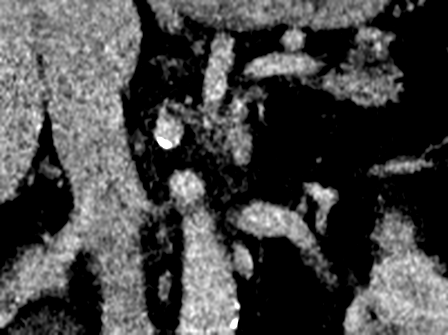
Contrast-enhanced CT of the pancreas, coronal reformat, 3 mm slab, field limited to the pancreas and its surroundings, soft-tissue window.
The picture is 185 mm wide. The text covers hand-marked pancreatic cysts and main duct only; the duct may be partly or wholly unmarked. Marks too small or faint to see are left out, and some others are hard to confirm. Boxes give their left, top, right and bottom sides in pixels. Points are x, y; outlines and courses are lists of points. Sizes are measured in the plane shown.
There is a pancreatic cyst, measuring about 20 by 12 mm on this plane. Its attenuation is about 0 HU. Cyst: left=347, top=44, right=392, bottom=79.